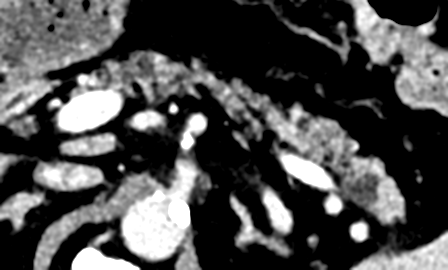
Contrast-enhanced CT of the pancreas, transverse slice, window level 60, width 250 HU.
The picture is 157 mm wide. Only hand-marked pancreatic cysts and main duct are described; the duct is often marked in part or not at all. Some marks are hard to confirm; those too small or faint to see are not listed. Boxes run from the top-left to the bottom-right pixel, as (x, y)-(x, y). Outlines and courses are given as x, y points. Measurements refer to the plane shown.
Description: There are two pancreatic cysts in view. From left to right on the picture: The first measures about 8 x 6 mm. The second is about 13 by 11 mm. The attenuation of the second is about 15 HU. First cyst at (135, 56)-(153, 75). Position of the second cyst: (344, 173)-(379, 207).
IMPRESSION: Two pancreatic cysts in this view.